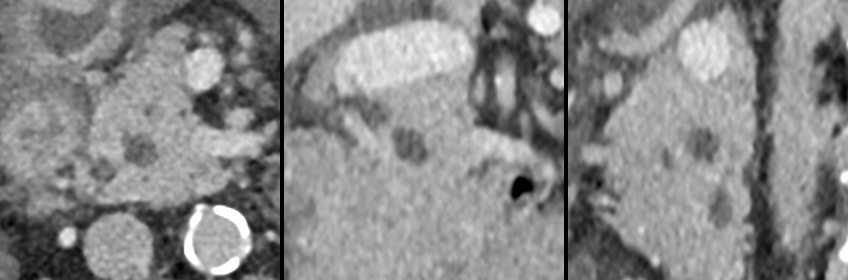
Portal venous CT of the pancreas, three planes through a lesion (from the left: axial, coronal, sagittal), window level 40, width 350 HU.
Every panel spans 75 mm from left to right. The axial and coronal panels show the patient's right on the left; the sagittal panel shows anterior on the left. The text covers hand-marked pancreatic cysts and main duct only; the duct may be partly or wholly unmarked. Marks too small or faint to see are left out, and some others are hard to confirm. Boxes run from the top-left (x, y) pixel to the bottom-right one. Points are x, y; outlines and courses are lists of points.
All three panels show a cystic lesion in the pancreas. Here it spans about 10 mm from side to side, 9 mm from front to back and 11 mm from top to bottom. Volume: about 0.52 mL. Its attenuation is about 10 HU; the surrounding tissue measures about 95 HU. The main pancreatic duct is visible on the axial and sagittal panels, about 4 mm in caliber. The lesion lies about 5 mm from the main pancreatic duct. Cyst on the axial panel at (122, 133) to (157, 166). Position of the cyst on the coronal panel: (391, 124) to (428, 164). Cyst on the sagittal panel: (685, 125) to (718, 162).